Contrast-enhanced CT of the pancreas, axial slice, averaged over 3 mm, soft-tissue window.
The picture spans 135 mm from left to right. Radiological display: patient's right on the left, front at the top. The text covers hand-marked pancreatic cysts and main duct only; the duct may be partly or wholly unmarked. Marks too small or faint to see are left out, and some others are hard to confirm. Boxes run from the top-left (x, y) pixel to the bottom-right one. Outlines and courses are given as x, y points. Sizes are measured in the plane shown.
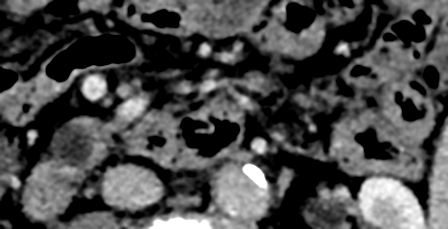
Findings: A cystic lesion is seen in the pancreas; it measures about 14 by 12 mm here. Its attenuation is about 10 HU. Cyst at (54, 124) to (94, 167).
Summary: Pancreatic cystic lesion.